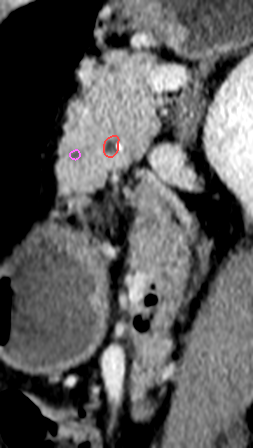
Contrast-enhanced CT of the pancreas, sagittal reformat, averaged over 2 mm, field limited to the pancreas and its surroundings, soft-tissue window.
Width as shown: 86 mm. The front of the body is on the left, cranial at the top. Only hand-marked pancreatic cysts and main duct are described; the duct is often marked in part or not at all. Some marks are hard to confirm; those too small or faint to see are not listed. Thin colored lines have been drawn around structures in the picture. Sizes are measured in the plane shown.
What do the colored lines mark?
The red outline marks a pancreatic cyst. The pink outline marks the main pancreatic duct. A cyst is seen in the pancreas; it measures about 7 by 4 mm here. The main pancreatic duct is cut across, about 2 mm in diameter.